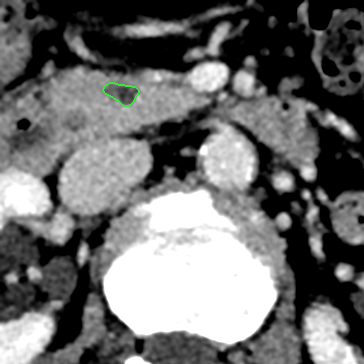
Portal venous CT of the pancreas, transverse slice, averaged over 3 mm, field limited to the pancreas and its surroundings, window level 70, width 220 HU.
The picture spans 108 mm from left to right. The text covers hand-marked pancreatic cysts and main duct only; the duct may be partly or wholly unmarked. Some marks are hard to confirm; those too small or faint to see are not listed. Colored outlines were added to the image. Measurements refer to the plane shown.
FINDINGS: The structure outlined in green is a cystic lesion of the pancreas. There is a pancreatic cyst, measuring about 10 by 5 mm on this slice.
Summary: Cyst in the pancreas.